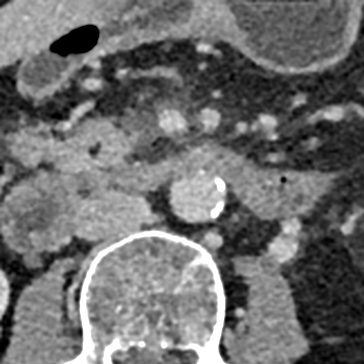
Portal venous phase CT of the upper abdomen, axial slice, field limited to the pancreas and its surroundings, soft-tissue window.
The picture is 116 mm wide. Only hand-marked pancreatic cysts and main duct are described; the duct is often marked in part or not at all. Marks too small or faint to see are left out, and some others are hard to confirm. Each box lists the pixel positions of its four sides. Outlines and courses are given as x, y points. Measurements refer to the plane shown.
There is a pancreatic cystic lesion, measuring about 5 mm on this slice. Cyst at left=89, top=142, right=100, bottom=156.